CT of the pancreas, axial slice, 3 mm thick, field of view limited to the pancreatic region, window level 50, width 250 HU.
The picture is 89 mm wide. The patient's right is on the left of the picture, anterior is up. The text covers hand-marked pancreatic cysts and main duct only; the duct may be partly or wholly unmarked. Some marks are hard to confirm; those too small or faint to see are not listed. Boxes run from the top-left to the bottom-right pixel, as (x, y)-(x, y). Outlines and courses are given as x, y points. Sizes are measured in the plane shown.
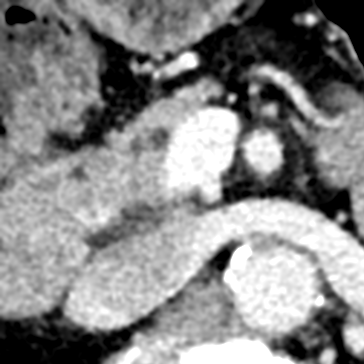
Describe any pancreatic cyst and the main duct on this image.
This slice shows a cyst in the pancreas, about 6 by 5 mm. The main duct crosses this plane, about 3 mm wide. Position of the cyst: (149, 127)-(168, 148). Main duct at (135, 148).